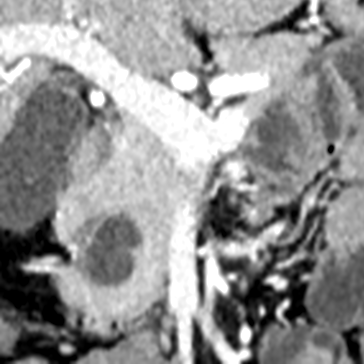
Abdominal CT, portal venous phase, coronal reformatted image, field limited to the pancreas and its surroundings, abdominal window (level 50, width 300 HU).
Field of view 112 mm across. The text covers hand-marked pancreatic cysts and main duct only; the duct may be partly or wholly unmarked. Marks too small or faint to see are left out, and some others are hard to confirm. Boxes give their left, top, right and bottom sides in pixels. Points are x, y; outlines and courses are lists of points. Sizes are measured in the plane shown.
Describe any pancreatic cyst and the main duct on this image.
A cyst is seen in the pancreas; it measures about 2.5 x 1.6 cm here. It measures about 20 HU. Position of the cyst: left=81, top=212, right=142, bottom=288.